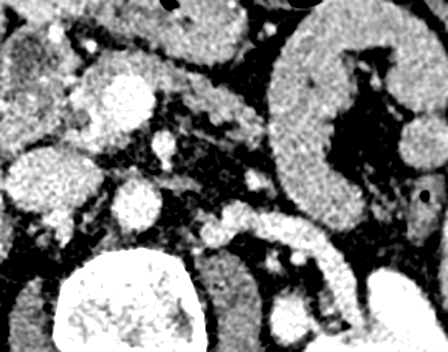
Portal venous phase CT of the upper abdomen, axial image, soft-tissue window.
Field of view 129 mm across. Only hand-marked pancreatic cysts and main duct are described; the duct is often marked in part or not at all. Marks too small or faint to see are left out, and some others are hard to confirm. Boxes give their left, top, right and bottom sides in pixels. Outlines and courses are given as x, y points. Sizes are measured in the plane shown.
- Main duct: An 8 mm stretch of the main pancreatic duct lies in the plane, about 2 mm in caliber.
- Position: Course of the main duct: (188, 82) (199, 96).
- Impression: Main pancreatic duct up to about 2 mm in this view.